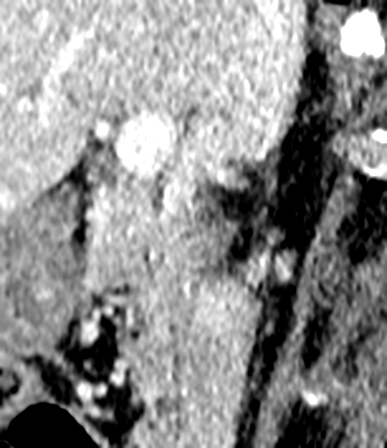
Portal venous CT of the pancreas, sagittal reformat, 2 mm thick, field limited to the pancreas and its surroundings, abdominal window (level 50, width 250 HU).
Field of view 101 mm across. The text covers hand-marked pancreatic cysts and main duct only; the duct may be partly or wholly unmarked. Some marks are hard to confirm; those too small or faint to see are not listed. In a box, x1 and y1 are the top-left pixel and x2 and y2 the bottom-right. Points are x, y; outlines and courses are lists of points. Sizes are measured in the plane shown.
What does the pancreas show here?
No pancreatic cyst is seen on this plane. The main duct crosses this plane, about 3 mm in caliber. Main duct at (145, 248).